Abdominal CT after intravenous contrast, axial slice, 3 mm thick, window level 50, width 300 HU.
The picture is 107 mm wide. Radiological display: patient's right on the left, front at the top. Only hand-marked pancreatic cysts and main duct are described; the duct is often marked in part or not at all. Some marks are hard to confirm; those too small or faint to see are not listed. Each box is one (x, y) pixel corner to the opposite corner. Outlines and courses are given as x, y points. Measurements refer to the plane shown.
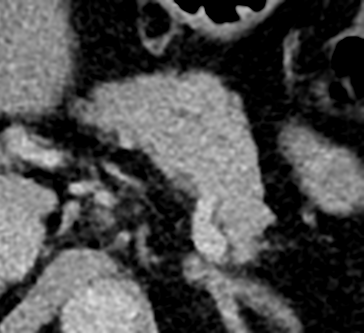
This slice shows a cyst in the pancreas, about 5 mm. The main pancreatic duct meets this plane in two places, about 2 mm in diameter. Cyst at (175, 173) to (191, 185). The first duct segment runs through 180,113 195,118. Second duct segment at (219, 137).